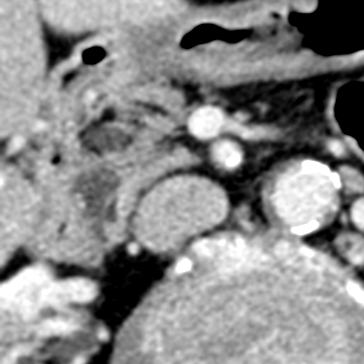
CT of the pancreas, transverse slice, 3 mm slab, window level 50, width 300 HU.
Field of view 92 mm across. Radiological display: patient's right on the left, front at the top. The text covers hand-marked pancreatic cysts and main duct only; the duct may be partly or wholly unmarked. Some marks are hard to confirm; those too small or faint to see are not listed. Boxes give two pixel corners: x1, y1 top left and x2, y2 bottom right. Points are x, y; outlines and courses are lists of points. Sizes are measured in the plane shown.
Description: There are two pancreatic cysts in view. They are listed from left to right on the picture. The first is about 16 x 9 mm. The second measures about 10 by 6 mm. The first measures about 15 HU. Outline of the first cyst: 99,170 106,171 111,177 113,204 106,229 101,232 94,232 89,229 85,218 84,198 77,180 84,174. Outline of the second cyst: 99,127 119,130 125,136 125,140 107,148 100,148 90,143 86,138 87,133.
Summary: Two pancreatic cysts in this view.